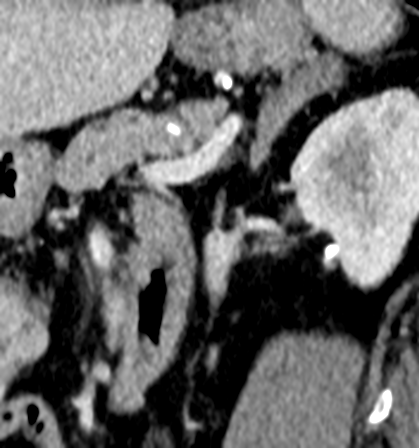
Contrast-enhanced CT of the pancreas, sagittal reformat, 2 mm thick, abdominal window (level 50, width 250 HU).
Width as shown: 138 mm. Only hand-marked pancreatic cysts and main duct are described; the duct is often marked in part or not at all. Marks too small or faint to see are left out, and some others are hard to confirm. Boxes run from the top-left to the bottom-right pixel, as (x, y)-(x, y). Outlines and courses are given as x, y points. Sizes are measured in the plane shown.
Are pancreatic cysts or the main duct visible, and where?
The main pancreatic duct is cut across, about 2 mm in caliber. Main duct: (90, 159).